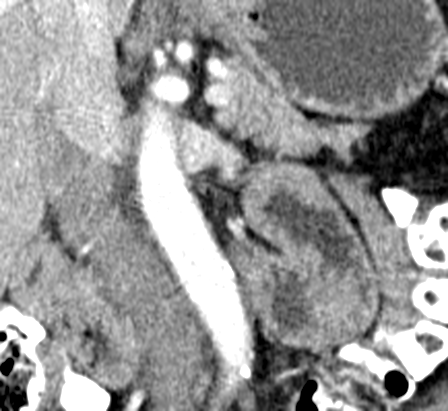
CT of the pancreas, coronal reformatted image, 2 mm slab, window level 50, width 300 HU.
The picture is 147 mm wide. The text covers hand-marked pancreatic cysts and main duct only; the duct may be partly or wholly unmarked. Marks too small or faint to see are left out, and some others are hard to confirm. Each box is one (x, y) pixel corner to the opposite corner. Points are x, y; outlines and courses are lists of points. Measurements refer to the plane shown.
Findings: This plane does not pass through a cyst. The main pancreatic duct is cut across, about 2 mm in caliber. Position of the main duct: (265, 112).
Impression: Main pancreatic duct up to about 2 mm in this view.